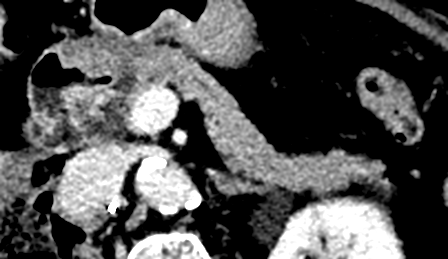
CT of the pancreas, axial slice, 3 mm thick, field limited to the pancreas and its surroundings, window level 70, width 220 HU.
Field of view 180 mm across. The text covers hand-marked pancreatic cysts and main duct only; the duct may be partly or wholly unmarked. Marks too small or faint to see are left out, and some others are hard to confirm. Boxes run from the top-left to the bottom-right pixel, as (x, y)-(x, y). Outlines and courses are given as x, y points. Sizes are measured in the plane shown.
On this image: There is a pancreatic cyst, measuring about 9 x 7 mm on this slice. It measures about 20 HU. The main pancreatic duct meets this plane in two places, about 3 mm in diameter. Outline of the cyst: (124, 75) (132, 75) (134, 77) (131, 81) (131, 86) (128, 92) (122, 92) (116, 88) (117, 81). First duct segment: (151, 79). Course of the second duct segment: (196, 79) (206, 87).
Summary: Cyst in the pancreas. Main duct up to about 3 mm wide where seen.